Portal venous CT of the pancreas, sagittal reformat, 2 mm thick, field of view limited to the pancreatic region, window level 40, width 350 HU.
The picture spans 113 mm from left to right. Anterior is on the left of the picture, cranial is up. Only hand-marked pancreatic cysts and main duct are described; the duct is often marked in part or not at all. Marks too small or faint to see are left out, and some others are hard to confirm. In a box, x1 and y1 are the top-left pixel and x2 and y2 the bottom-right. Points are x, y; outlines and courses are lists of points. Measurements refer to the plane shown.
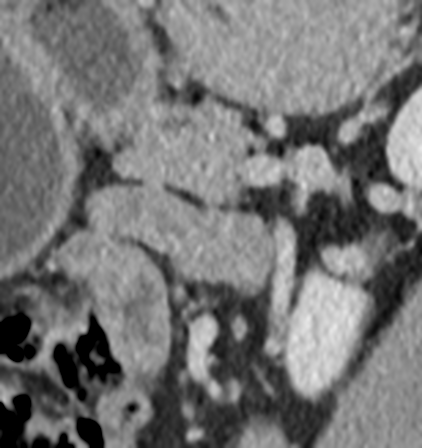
This plane does not pass through a cyst. The main pancreatic duct is cut across, about 3 mm wide. Main duct: (186, 120).